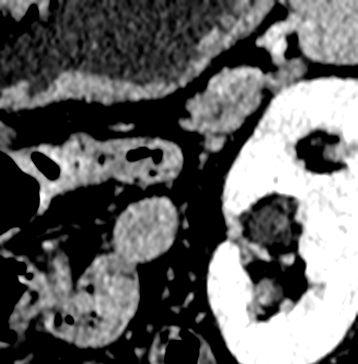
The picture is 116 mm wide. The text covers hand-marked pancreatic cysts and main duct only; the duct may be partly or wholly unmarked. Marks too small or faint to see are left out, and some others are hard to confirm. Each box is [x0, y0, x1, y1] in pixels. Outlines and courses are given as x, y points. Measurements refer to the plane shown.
Contrast-enhanced CT of the pancreas, sagittal reformat, field limited to the pancreas and its surroundings, abdominal window (level 70, width 220 HU).
Description: Pancreatic cyst, about 4 mm in this plane. It comes within 1 mm of the main duct here. The main duct crosses this plane, about 2 mm in diameter. Cyst: (218, 113). Main duct at (222, 106).
Summary: 4 mm cyst in the pancreas. Main pancreatic duct up to about 2 mm in this view.